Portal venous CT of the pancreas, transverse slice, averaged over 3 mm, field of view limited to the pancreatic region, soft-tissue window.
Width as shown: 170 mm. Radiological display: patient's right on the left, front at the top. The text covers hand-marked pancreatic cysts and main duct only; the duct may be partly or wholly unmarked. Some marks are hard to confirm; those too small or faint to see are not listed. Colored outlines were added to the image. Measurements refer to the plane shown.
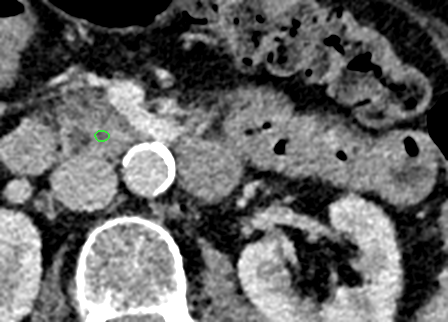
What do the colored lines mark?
The green outline marks the main pancreatic duct. No pancreatic cyst is seen on this slice. The main duct crosses this plane, about 4 mm in caliber.